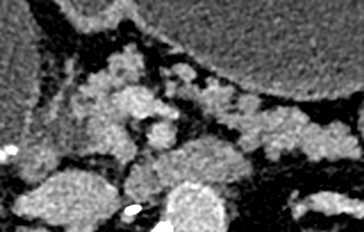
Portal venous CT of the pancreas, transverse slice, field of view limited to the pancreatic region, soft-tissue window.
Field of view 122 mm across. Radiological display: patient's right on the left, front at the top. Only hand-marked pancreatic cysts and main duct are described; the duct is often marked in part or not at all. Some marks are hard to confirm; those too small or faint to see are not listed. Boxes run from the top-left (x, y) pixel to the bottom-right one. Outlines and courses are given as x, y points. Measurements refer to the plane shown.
On this image: This slice shows a cystic lesion in the pancreas, about 4 mm. It lies about 3 mm from the main duct. The main duct crosses this plane, about 3 mm wide. Position of the cyst: (120, 72). Position of the main duct: (112, 89).
IMPRESSION: Pancreatic cystic lesion. Main duct up to about 3 mm wide where seen.